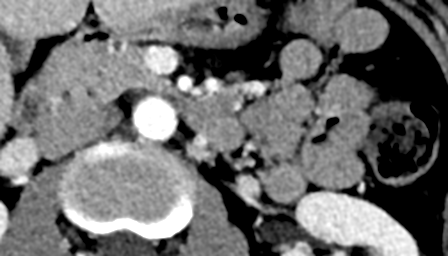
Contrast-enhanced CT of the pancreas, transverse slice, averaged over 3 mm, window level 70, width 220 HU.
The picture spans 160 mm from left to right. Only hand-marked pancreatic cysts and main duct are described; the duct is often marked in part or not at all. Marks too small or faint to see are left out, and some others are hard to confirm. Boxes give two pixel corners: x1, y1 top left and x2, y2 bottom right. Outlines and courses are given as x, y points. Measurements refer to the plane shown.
On this image: No pancreatic cyst is seen on this slice. The main duct crosses this plane, about 3 mm wide. Position of the main duct: (90, 93).
Impression: Main duct up to about 3 mm wide where seen.